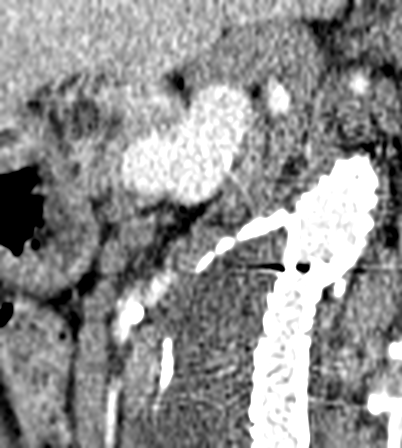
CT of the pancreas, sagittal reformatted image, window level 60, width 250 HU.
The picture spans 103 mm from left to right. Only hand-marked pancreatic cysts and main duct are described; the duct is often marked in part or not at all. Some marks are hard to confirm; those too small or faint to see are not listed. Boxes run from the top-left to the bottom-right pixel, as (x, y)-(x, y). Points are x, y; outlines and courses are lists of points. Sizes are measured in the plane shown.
On this image: This plane shows a cystic lesion in the pancreas, about 1.6 x 1.1 cm. It measures about 20 HU, against about 85 HU in the tissue around it. The edge of the cyst runs through (83, 98) (91, 102) (101, 114) (106, 116) (115, 113) (120, 117) (120, 128) (112, 139) (106, 139) (101, 131) (82, 138) (74, 138) (72, 136) (70, 130) (63, 122) (62, 116) (66, 110).
Impression: Cystic lesion in the pancreas.